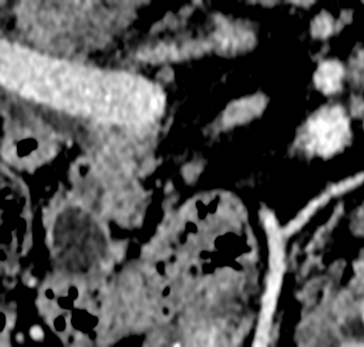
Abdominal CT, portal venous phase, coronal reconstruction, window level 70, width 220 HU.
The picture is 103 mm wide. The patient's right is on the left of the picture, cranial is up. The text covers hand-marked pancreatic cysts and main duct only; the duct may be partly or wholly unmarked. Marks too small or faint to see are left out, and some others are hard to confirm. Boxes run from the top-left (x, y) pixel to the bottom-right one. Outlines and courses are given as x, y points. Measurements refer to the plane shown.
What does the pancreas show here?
A cystic lesion is seen in the pancreas; it measures about 2.0 x 1.5 cm here. It measures about 5 HU. Cyst at (52, 208) to (106, 275).